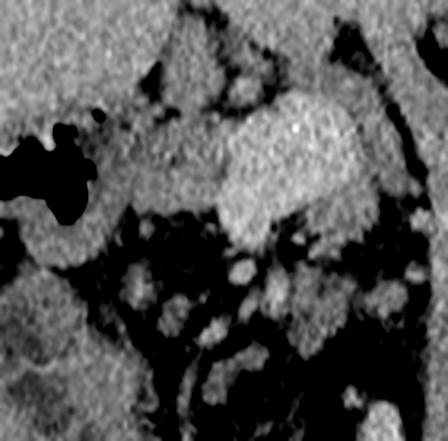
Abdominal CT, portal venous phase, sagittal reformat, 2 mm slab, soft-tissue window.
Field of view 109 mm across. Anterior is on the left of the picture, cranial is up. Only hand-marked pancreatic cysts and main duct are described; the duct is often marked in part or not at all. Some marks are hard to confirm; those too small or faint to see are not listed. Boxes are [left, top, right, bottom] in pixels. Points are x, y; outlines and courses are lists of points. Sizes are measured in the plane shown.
On this image: No pancreatic cyst is seen on this plane. The main duct crosses this plane, about 3 mm in caliber. Main duct: (177, 159).
Conclusion: Main pancreatic duct up to about 3 mm in this view.